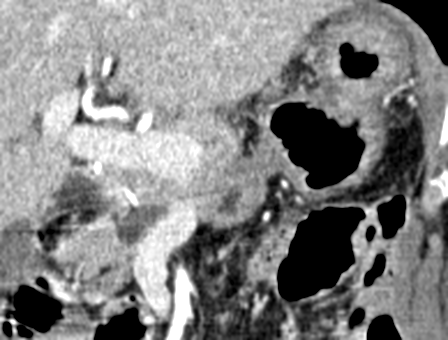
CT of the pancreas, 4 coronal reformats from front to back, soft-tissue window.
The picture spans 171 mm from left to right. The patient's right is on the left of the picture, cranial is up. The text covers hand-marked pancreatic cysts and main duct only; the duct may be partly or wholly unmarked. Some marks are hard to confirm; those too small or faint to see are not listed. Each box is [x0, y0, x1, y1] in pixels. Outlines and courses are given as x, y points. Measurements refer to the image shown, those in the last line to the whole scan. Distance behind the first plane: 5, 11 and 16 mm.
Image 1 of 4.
There is a pancreatic cystic lesion, measuring about 22 by 10 mm on this plane. The main duct is cut in two separate segments on this plane, about 2 mm in diameter. Cyst: [116, 206, 166, 241]. First duct segment at (206, 143). Second duct segment: (214, 140).
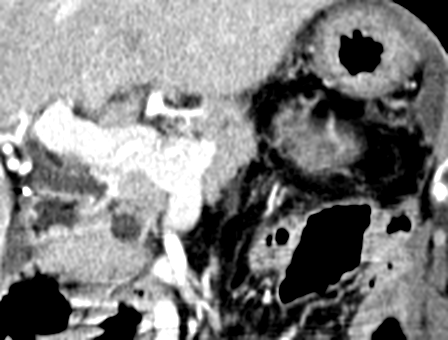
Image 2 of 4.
There is a pancreatic cystic lesion, measuring about 14 x 11 mm on this plane. The main duct crosses this plane, about 2 mm wide. Cyst at [111, 214, 144, 242]. Position of the main duct: (224, 126).
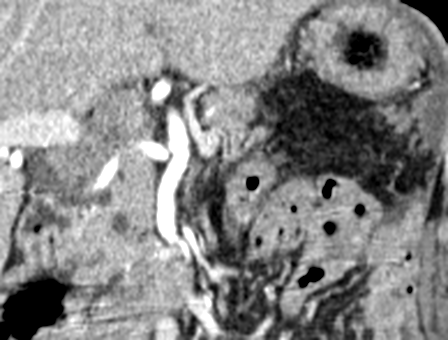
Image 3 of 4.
This plane shows a cystic lesion in the pancreas, about 9 x 7 mm. The main duct crosses this plane, about 2 mm wide. Cyst: [111, 213, 128, 234]. Main duct: (232, 112).
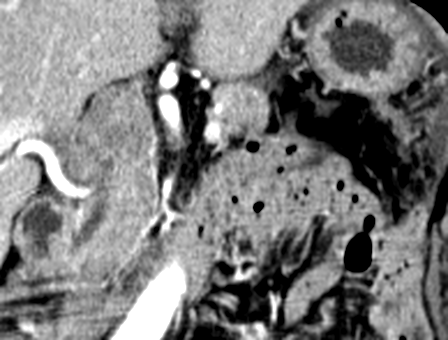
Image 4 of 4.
No pancreatic cyst is seen on this plane. The main pancreatic duct meets this plane in two places, about 3 mm in diameter. Position of the first duct segment: (89, 223). Position of the second duct segment: (248, 99).
Summary: One cystic lesion in the pancreas, 28 mm. Main pancreatic duct up to about 3 mm.